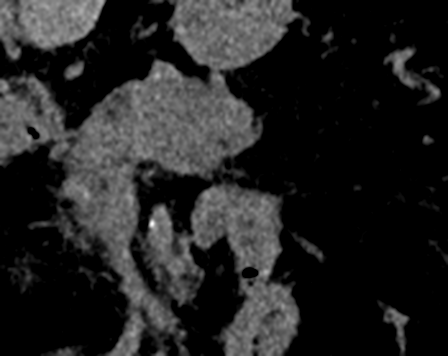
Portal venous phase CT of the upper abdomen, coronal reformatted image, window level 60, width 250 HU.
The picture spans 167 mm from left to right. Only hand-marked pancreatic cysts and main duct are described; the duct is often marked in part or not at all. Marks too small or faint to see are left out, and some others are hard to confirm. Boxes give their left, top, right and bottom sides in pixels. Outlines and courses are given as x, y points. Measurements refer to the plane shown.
- Cysts: This plane shows a cystic lesion in the pancreas, about 14 x 10 mm.
- Measurements: It measures about 10 HU.
- Position: Outline of the cyst: (124, 90) (128, 90) (130, 93) (130, 107) (127, 116) (121, 117) (113, 121) (105, 120) (102, 117) (102, 103) (108, 101) (115, 94).
- Impression: Pancreatic cystic lesion, up to 14 mm.